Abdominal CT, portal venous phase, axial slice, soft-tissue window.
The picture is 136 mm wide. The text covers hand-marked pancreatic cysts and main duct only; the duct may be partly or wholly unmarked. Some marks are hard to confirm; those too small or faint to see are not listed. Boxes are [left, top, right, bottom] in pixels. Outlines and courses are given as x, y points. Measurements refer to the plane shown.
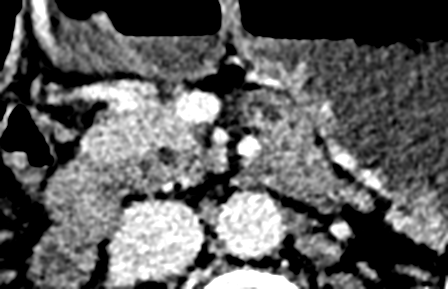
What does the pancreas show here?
A single pancreatic lesion appears as two separate cystic areas that join on other planes. They are listed from left to right on the picture. The first measures about 5 mm. The second is about 8 by 5 mm. First part: [139, 160, 150, 176]. Position of the second part: [154, 147, 177, 165].